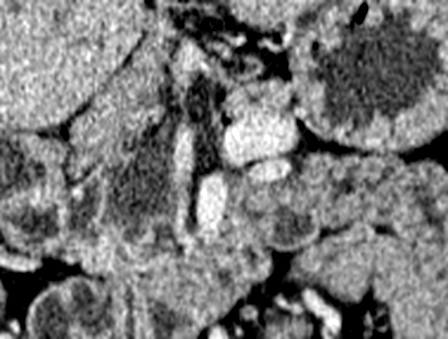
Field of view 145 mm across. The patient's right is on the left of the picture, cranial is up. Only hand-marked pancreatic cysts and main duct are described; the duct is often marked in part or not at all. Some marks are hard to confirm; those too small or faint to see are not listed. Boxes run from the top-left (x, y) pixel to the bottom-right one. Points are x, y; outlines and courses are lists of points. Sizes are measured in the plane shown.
Contrast-enhanced CT of the pancreas, coronal reconstruction, abdominal window (level 60, width 250 HU).
{"cysts": "Pancreatic cystic lesion, about 30 x 20 mm in this plane.", "measurements": "Its attenuation is about 5 HU; the surrounding tissue measures about 70 HU.", "main duct": "The main pancreatic duct is cut across, about 3 mm in caliber.", "position": "Cyst: (101, 150) to (171, 240). Main duct at (253, 99).", "impression": "30 mm cystic lesion in the pancreas. Main pancreatic duct up to about 3 mm in this view."}